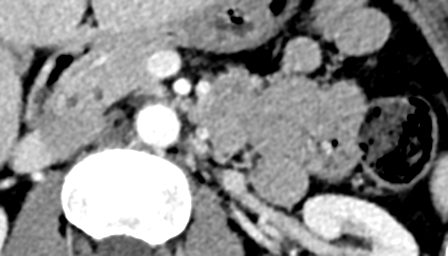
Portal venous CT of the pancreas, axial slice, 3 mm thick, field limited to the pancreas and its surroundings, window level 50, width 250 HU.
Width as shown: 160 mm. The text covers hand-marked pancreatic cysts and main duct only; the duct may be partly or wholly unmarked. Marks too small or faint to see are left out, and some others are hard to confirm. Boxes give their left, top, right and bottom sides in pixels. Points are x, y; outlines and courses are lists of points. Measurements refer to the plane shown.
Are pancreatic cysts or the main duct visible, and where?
The main pancreatic duct is cut across, about 3 mm wide. Position of the main duct: (98, 94).